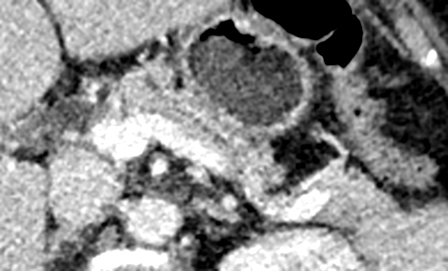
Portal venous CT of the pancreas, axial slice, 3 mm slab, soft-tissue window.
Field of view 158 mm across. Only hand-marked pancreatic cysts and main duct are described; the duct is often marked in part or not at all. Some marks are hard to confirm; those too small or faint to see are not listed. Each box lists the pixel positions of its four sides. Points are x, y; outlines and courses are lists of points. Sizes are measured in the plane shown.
This slice does not pass through a cyst. The main duct is cut in three separate segments on this slice, about 3 mm in caliber. Position of the first duct segment: (151, 84). Position of the second duct segment: (206, 130). Third duct segment: (218, 138).